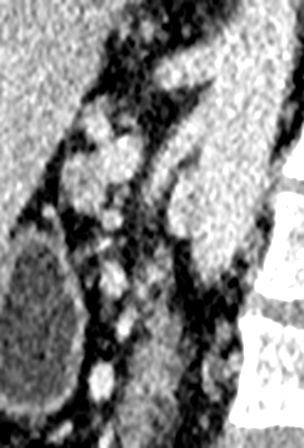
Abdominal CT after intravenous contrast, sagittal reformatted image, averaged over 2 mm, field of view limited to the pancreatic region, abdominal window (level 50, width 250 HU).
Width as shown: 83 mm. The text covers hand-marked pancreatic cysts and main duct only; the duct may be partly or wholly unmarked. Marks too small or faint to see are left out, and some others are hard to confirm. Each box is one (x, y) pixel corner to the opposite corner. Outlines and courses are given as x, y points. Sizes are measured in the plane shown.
This plane does not pass through a cyst. The main pancreatic duct is cut across, about 2 mm in diameter. Main duct at (82, 181).